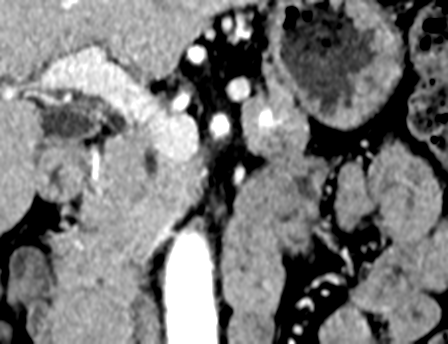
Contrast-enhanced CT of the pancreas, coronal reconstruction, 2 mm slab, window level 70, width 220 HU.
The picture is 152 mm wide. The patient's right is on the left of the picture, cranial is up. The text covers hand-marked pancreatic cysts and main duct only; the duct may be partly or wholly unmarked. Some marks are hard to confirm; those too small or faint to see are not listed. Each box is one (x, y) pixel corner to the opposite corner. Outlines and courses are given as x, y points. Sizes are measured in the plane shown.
On this image: This plane does not pass through a cyst. The main duct crosses this plane, about 4 mm in diameter. Position of the main duct: (150, 161).
Summary: Main duct up to about 4 mm wide where seen.